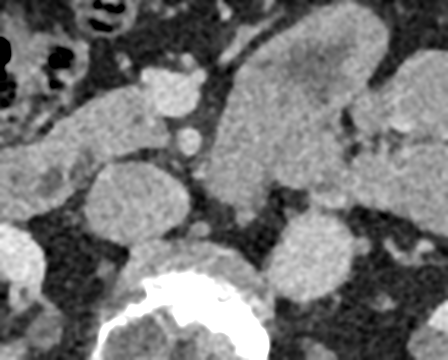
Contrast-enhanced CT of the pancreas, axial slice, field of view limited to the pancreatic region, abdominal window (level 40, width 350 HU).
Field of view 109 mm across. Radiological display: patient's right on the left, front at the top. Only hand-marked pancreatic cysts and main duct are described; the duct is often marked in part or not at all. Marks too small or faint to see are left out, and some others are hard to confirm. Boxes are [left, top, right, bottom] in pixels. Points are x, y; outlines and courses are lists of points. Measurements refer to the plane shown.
The main duct crosses this plane, about 3 mm in diameter. Main duct at (87, 158).